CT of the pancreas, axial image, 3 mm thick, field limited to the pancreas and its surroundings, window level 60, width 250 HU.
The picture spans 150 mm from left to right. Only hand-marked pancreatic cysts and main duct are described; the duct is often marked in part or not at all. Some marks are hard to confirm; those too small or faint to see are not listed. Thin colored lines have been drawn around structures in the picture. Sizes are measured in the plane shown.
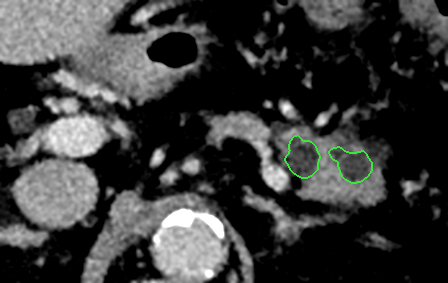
Description: The structures outlined in green are cystic lesions of the pancreas. Two pancreatic cysts are seen on this slice. They are listed from left to right on the picture. The first measures about 1.4 x 1.1 cm. The second measures about 15 by 11 mm. The first measures about 0 HU, against about 55 HU in the tissue around it.
Summary: Two pancreatic cysts in this view.